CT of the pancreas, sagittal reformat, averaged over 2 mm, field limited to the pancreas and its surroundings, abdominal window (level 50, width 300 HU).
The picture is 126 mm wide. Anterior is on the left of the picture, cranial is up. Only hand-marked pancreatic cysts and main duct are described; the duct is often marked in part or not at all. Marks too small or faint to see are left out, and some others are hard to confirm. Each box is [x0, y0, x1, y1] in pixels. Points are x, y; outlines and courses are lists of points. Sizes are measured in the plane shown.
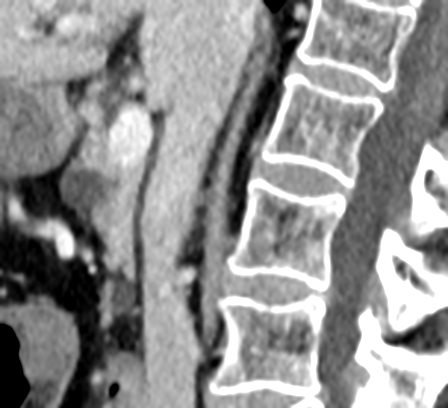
Two pancreatic cystic lesions are seen on this plane. They are listed from left to right on the picture. The first measures about 1.5 x 1.4 cm. The second measures about 14 x 6 mm. The first measures about 10 HU. The second measures about 10 HU. The edge of the first cyst runs through 82,169 97,171 113,183 107,189 108,200 104,204 95,205 87,215 79,216 63,201 61,196 61,180 66,171. Outline of the second cyst: 118,268 122,269 134,289 132,295 133,308 122,316 114,317 111,304 113,287 111,276.